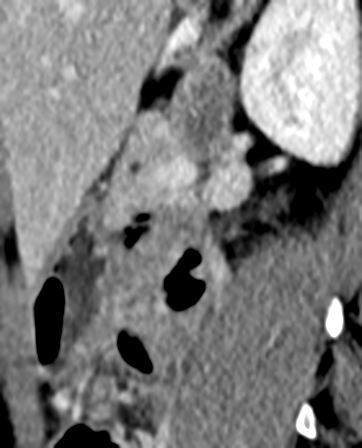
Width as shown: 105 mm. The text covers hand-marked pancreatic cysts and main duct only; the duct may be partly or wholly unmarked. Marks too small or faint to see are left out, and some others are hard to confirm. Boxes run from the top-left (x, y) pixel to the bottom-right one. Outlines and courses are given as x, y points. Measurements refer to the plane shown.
Contrast-enhanced CT of the pancreas, sagittal reconstruction, 2 mm thick, field of view limited to the pancreatic region, window level 70, width 220 HU.
This plane does not pass through a cyst. The main pancreatic duct meets this plane in two places, 3 to 14 mm in caliber. First duct segment at (134, 167). Second duct segment at (210, 99).